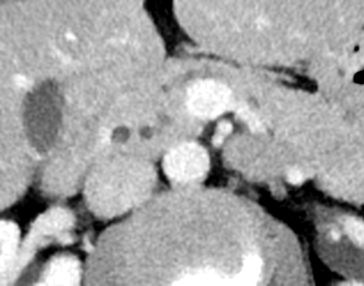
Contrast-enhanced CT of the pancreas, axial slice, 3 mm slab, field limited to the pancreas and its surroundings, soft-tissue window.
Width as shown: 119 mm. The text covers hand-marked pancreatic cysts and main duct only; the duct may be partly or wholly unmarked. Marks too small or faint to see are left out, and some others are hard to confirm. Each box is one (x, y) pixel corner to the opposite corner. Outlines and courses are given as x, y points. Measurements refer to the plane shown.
FINDINGS: This slice shows a cyst in the pancreas, about 6 x 4 mm. The main pancreatic duct meets this plane in four places, 2 to 5 mm in diameter. Cyst at (157, 112) to (173, 124). First duct segment at (165, 88). Position of the second duct segment: (190, 74). Third duct segment: (205, 72). Position of the fourth duct segment: (252, 100).
Impression: Pancreatic cyst. Main duct up to about 5 mm wide where seen.